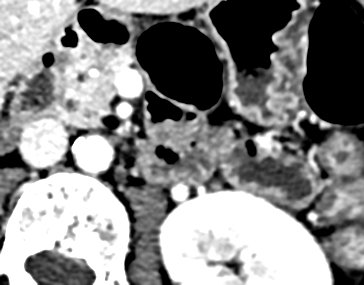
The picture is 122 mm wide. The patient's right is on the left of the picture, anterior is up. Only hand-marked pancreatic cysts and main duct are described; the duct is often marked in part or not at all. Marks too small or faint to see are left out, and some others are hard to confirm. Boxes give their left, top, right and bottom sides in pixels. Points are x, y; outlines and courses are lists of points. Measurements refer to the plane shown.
Abdominal CT after intravenous contrast, axial slice, window level 70, width 220 HU.
FINDINGS: A cyst is seen in the pancreas; it measures about 4 mm here. Cyst at (81, 77).
Summary: Cyst in the pancreas.